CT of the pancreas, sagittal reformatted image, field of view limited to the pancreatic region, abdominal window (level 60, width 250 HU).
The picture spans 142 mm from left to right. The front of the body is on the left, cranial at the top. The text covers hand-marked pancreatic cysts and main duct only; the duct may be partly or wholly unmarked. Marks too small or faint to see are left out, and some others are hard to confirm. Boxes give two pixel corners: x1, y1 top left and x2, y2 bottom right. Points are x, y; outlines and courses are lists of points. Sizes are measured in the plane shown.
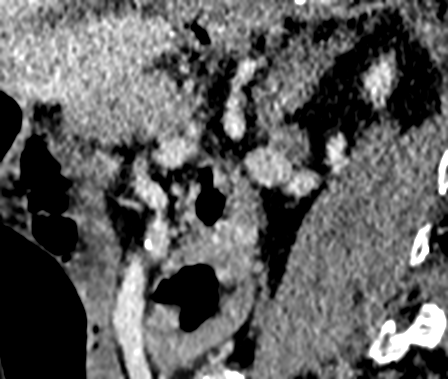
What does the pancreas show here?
This plane does not pass through a cyst. The main duct crosses this plane, about 2 mm in diameter. Position of the main duct: (111, 106).